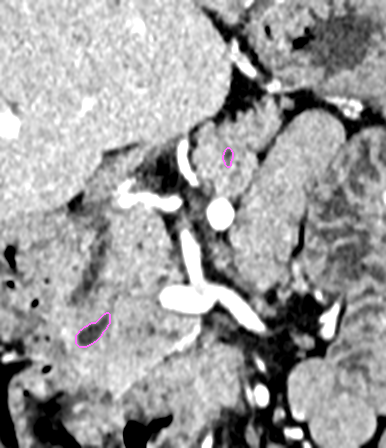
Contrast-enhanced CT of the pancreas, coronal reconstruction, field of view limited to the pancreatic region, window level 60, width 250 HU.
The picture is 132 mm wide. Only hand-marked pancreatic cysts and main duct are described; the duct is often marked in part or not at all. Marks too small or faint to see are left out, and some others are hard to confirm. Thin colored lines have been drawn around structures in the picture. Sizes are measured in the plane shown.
Findings: The structure outlined in pink is the main pancreatic duct. No pancreatic cyst is seen on this plane. The main pancreatic duct meets this plane in two places, 2 to 5 mm in diameter.
IMPRESSION: Main pancreatic duct up to about 5 mm in this view.